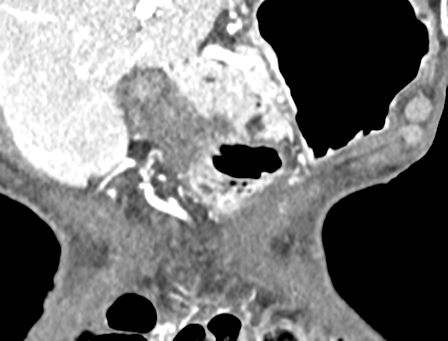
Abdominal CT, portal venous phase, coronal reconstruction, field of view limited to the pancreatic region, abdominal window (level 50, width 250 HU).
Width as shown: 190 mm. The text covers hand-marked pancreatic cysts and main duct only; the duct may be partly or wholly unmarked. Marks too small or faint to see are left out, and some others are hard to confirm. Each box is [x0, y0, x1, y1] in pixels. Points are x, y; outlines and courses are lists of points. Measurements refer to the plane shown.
This plane shows two cystic lesions in the pancreas. They are listed from left to right, the upper first where one lies above another. The first measures about 4 mm. The second is about 9 x 7 mm. The first comes within 1 mm of the main duct here. The main duct is cut in two separate segments on this plane, about 3 mm in diameter. First cyst: (258, 103). Position of the second cyst: [246, 115, 263, 133]. First duct segment at (209, 78). Position of the second duct segment: (258, 97).